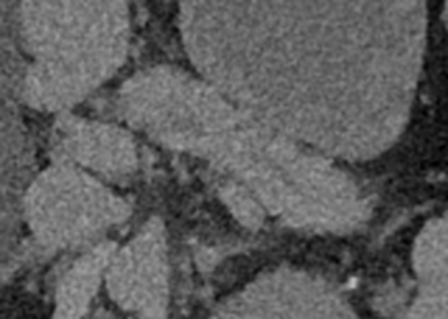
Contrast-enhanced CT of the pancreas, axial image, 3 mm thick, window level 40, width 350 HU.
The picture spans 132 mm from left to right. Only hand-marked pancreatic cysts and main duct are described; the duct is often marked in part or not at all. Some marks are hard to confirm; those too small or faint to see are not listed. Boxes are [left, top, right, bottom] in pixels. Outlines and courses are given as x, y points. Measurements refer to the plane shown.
This slice does not pass through a cyst. The main duct can be followed for about 9 mm on this slice, about 2 mm wide. Course of the main duct: 284,177 298,189.